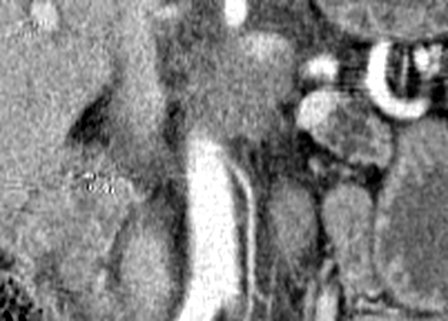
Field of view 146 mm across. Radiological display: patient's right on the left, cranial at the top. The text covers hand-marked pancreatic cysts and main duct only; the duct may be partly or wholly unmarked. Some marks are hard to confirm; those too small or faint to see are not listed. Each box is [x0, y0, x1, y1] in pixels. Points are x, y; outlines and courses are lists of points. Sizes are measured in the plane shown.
Abdominal CT after intravenous contrast, coronal reformat, 2 mm thick, field limited to the pancreas and its surroundings, abdominal window (level 50, width 250 HU).
This plane shows a cystic lesion in the pancreas, about 2.0 x 1.5 cm. Its attenuation is about 20 HU; the surrounding tissue measures about 65 HU. The edge of the cyst runs through 353,99 362,100 364,102 367,113 366,121 372,137 371,146 376,153 374,155 370,155 362,150 344,152 337,144 328,142 325,139 325,136 335,124 335,113 338,109 341,109 348,114 353,112 349,106 349,102.